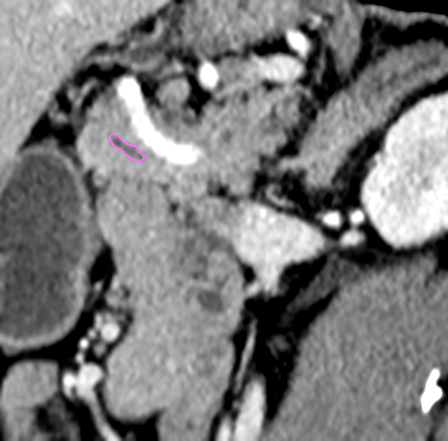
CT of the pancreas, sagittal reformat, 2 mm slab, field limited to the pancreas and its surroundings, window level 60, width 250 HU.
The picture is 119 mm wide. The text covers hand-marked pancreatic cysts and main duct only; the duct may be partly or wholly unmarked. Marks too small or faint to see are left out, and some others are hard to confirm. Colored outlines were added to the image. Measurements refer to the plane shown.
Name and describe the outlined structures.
The pink outline marks the main pancreatic duct. This plane does not pass through a cyst. An 11 mm stretch of the main pancreatic duct lies in the plane, about 2 mm in diameter.